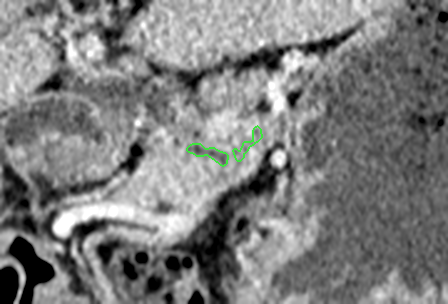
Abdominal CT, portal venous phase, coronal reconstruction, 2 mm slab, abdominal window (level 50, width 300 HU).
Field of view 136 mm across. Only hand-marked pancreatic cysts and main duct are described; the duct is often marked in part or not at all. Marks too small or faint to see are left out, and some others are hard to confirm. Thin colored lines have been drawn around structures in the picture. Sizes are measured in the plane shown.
{"outlines": "The structure outlined in green is the main pancreatic duct.", "main duct": "The main pancreatic duct meets this plane in two places, about 3 mm in diameter.", "impression": "Main pancreatic duct up to about 3 mm in this view."}